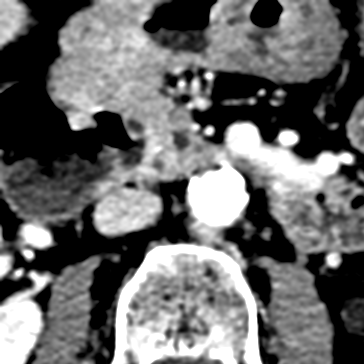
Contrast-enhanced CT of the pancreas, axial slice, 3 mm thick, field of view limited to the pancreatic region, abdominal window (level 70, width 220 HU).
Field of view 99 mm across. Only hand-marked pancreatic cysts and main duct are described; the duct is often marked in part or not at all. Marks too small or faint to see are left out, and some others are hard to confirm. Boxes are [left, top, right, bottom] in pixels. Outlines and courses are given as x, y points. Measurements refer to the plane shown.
Pancreatic cyst, about 5 mm in this plane. Cyst at [173, 130, 188, 148].